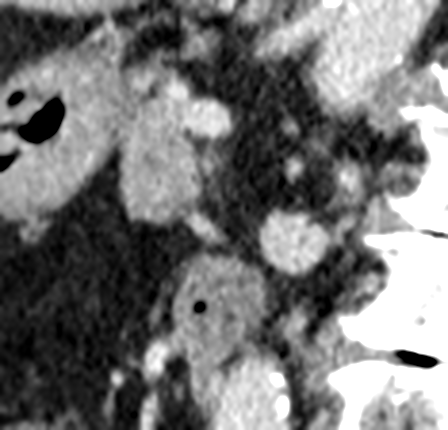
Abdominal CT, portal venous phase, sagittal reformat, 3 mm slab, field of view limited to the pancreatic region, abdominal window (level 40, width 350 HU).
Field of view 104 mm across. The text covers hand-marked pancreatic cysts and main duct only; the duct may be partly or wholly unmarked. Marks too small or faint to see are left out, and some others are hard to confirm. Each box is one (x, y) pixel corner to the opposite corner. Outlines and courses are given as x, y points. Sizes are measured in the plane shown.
- Cysts: No pancreatic cyst is seen on this plane.
- Main duct: The main pancreatic duct is cut across, about 2 mm in caliber.
- Position: Main duct: (148, 159).
- Impression: Main pancreatic duct up to about 2 mm in this view.